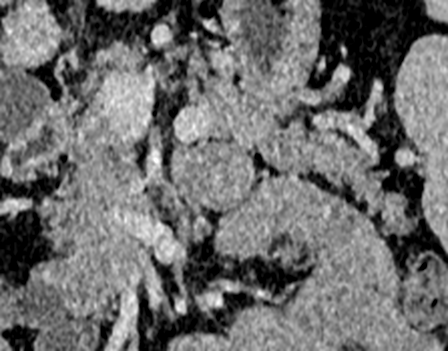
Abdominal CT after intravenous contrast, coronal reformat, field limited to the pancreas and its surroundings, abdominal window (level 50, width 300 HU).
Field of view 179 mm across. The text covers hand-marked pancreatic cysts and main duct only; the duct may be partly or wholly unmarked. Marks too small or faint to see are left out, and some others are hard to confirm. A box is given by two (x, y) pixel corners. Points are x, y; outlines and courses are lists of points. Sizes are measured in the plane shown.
A cystic lesion is seen in the pancreas; it measures about 6 by 4 mm here. Cyst: (207, 65)-(216, 78).